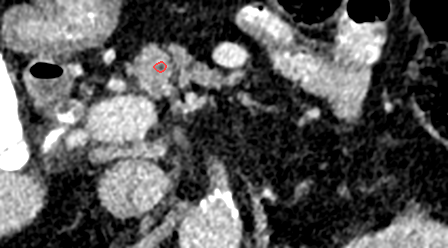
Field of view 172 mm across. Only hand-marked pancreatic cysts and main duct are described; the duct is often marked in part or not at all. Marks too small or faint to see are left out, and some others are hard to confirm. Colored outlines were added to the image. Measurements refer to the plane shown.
Contrast-enhanced CT of the pancreas, axial image, field limited to the pancreas and its surroundings, soft-tissue window.
On this image: The red outline marks the main pancreatic duct. No pancreatic cyst is seen on this slice. The main pancreatic duct is cut across, about 2 mm in caliber.
Conclusion: Main pancreatic duct up to about 2 mm in this view.